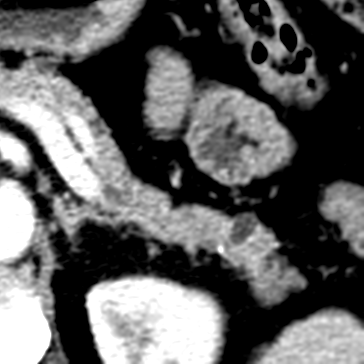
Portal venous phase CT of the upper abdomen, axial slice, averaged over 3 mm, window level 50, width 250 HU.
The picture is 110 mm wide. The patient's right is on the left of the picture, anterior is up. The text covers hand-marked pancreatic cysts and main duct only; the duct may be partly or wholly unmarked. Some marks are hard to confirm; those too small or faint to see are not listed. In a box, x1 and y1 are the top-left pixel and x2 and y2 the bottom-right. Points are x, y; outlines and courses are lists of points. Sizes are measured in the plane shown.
- Cysts: This slice shows a cyst in the pancreas, about 10 by 6 mm.
- Measurements: It measures about 5 HU.
- Main duct: The main duct crosses this plane, about 2 mm in caliber.
- Position: The edge of the cyst runs through 243,213 252,214 256,218 257,223 254,229 240,242 234,242 231,239 234,222 236,218. Main duct: (36, 85).
- Impression: Pancreatic cyst, up to 10 mm. Main pancreatic duct up to about 2 mm in this view.